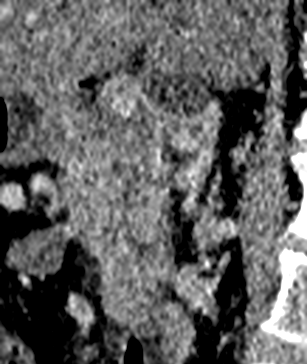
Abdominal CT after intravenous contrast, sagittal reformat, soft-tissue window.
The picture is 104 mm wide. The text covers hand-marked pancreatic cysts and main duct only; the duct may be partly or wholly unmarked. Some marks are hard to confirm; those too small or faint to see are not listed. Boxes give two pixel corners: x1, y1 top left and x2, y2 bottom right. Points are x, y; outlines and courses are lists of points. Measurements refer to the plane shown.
FINDINGS: Two pancreatic cystic lesions are seen on this plane. From left to right on the picture: The first is about 4 mm. The second measures about 6 x 4 mm. First cyst: (115, 165). Second cyst at x1=132 y1=240 x2=147 y2=255.
Summary: Two pancreatic cysts in this view.